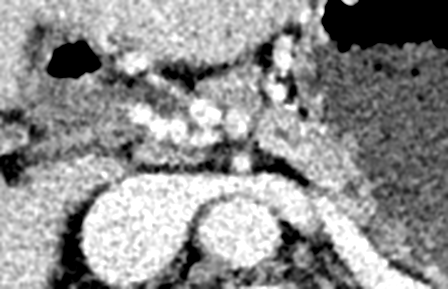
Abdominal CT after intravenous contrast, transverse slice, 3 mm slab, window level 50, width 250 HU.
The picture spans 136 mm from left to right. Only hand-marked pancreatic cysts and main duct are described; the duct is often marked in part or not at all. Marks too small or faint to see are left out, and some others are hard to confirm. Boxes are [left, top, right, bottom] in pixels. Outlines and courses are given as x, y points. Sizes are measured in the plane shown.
- Cysts: No pancreatic cyst is seen on this slice.
- Main duct: The main pancreatic duct is cut across, about 2 mm in caliber.
- Position: Position of the main duct: (279, 132).
- Impression: Main duct up to about 2 mm wide where seen.